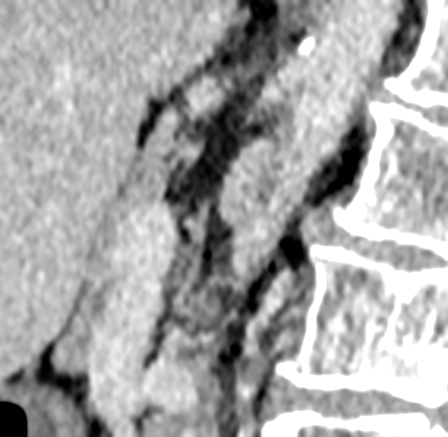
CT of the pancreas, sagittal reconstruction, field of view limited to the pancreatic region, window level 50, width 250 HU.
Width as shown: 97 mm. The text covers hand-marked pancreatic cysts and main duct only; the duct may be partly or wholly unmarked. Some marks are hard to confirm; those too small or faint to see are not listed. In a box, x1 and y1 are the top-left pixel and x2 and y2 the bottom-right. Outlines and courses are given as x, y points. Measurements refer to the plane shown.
No pancreatic cyst is seen on this plane. The main duct crosses this plane, about 2 mm wide. Position of the main duct: (98, 304).